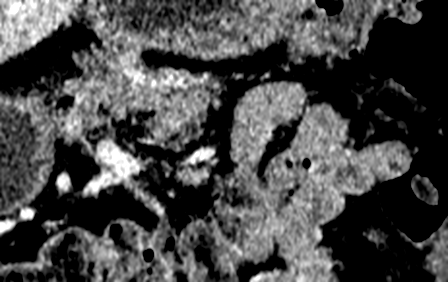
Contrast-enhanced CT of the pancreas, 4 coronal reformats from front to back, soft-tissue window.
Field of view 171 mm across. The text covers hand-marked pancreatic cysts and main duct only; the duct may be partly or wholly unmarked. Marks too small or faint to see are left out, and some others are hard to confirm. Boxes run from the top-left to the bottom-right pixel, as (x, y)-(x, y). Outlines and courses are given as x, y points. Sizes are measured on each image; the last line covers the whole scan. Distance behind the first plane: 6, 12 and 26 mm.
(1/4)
A cyst is seen in the pancreas; it measures about 8 x 7 mm here. Position of the cyst: (89, 60)-(107, 78).
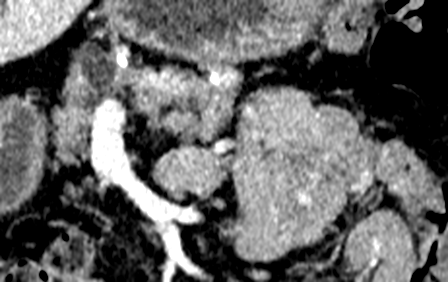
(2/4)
A cyst is seen in the pancreas; it measures about 20 by 14 mm here. It measures about 10 HU. Position of the cyst: (71, 41)-(115, 90).
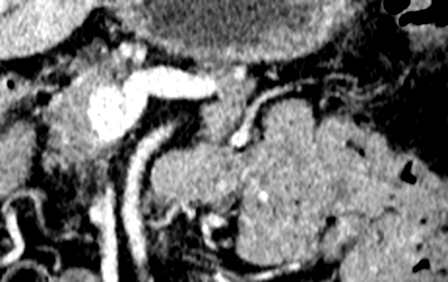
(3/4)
Pancreatic cyst, about 12 by 10 mm in this plane. Position of the cyst: (77, 38)-(104, 68).
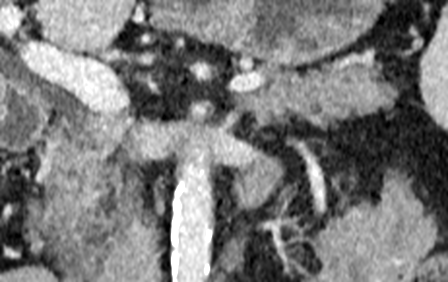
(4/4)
There are two pancreatic cysts in view. From left to right on the picture: The first measures about 4 mm. The second measures about 3 mm. Position of the first cyst: (316, 108). Position of the second cyst: (347, 79).
Conclusion: Three pancreatic cysts; the largest measures up to 22 mm.